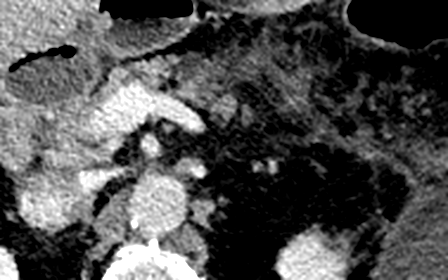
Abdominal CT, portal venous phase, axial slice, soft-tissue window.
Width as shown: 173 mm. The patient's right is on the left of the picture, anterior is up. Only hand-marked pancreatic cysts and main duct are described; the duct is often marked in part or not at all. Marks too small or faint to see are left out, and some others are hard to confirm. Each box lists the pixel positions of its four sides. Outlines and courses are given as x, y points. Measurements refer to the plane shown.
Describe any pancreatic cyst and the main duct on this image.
A cyst is seen in the pancreas; it measures about 12 x 10 mm here. The main duct crosses this plane, about 4 mm in caliber. The edge of the cyst runs through (188, 53) (194, 53) (198, 55) (204, 61) (204, 65) (198, 70) (195, 76) (184, 79) (182, 73) (179, 71) (175, 71) (174, 67) (177, 64) (178, 60) (183, 55). Main duct: (133, 75).